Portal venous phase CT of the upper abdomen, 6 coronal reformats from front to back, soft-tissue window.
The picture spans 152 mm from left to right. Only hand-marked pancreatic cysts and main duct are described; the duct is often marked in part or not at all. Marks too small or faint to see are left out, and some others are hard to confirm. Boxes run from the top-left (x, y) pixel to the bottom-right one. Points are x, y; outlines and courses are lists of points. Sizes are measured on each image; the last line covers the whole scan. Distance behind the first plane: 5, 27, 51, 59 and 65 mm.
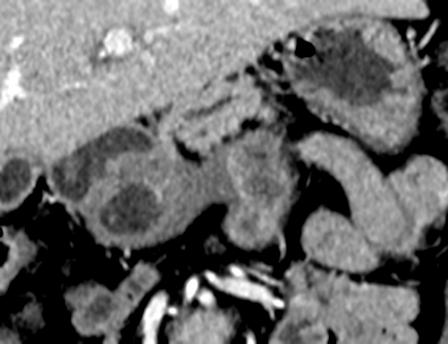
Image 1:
This plane does not pass through a cyst. A 20 mm stretch of the main pancreatic duct lies in the plane, about 3 mm wide. Course of the main duct: 189,114 204,111 227,100.
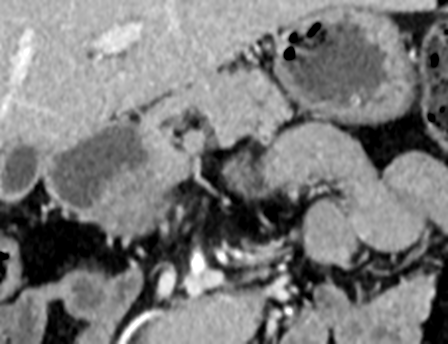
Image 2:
This plane does not pass through a cyst. The main pancreatic duct meets this plane in two places, about 3 mm in diameter. First duct segment at (164, 124). Second duct segment at (259, 103).
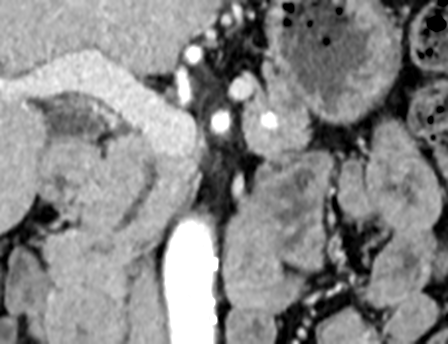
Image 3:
No pancreatic cyst is seen on this plane. A 30 mm stretch of the main pancreatic duct lies in the plane, about 4 mm wide. The main duct runs through 116,228 133,210 147,188 150,165.
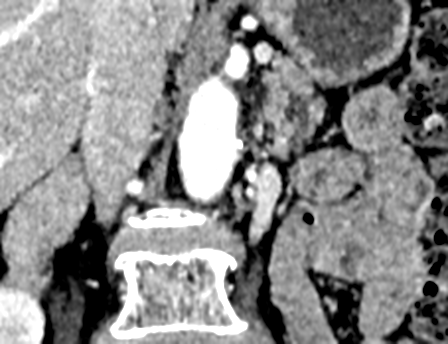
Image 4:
There is a pancreatic cyst, measuring about 7 by 4 mm on this plane. It comes within 1 mm of the main duct here. The main pancreatic duct is cut across, about 3 mm wide. Cyst at (287, 108) to (307, 120). Position of the main duct: (289, 119).
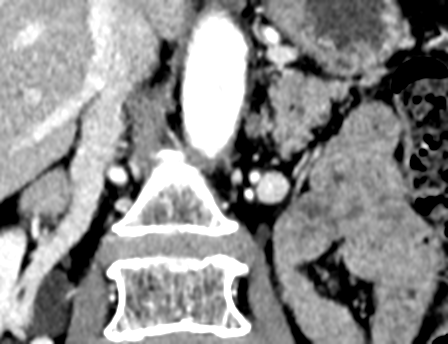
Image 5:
No pancreatic cyst is seen on this plane. The main duct crosses this plane, about 3 mm in caliber. Main duct at (300, 111).
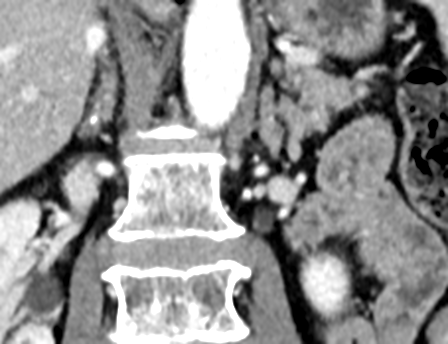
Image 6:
No pancreatic cyst is seen on this plane. The main pancreatic duct is cut across, about 3 mm in diameter. Main duct: (306, 108).
IMPRESSION: Pancreatic cyst, up to 8 mm. The main duct measures up to about 4 mm.